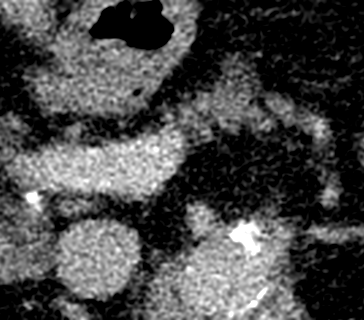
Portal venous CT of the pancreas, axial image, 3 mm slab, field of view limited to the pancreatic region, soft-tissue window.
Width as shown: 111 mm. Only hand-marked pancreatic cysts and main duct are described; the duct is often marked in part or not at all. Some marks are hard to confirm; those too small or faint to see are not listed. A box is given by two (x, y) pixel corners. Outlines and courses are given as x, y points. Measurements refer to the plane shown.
{"cysts": "There is a pancreatic cyst, measuring about 10 x 8 mm on this slice.", "measurements": "Its attenuation is about 0 HU.", "position": "Outline of the cyst: (230, 60) (240, 62) (248, 70) (248, 82) (237, 92) (232, 91) (223, 83) (224, 69) (226, 63).", "impression": "Cyst in the pancreas."}